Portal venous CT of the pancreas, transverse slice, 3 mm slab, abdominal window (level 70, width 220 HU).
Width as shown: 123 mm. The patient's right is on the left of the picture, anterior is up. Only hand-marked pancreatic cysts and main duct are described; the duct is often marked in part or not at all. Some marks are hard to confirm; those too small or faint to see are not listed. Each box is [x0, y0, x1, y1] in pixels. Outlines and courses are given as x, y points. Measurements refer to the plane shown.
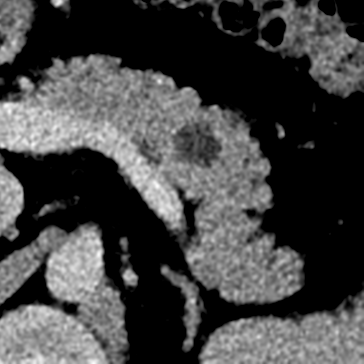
Description: One pancreatic cyst appears as two separate parts on this slice. They are listed from left to right on the picture. The first measures about 16 by 14 mm. The second measures about 4 mm. First part: [175, 124, 220, 166]. Second part at (231, 119).
IMPRESSION: Pancreatic cyst.